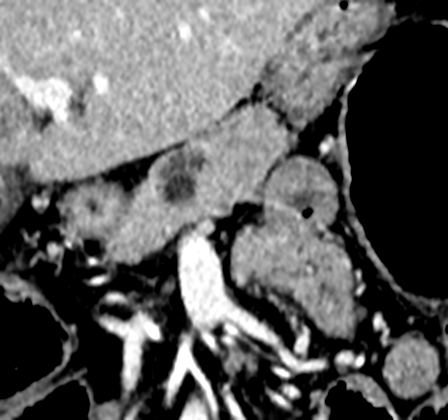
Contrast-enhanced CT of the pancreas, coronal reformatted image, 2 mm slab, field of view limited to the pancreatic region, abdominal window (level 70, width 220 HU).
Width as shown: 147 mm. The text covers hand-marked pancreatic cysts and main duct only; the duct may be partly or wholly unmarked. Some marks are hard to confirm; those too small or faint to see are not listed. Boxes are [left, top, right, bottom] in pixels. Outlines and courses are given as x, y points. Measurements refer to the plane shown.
- Cysts: A cyst is seen in the pancreas; it measures about 1.9 x 1.3 cm here.
- Measurements: It measures about 20 HU, against about 100 HU in the tissue around it.
- Position: Cyst at [160, 153, 203, 201].
- Impression: Pancreatic cyst.